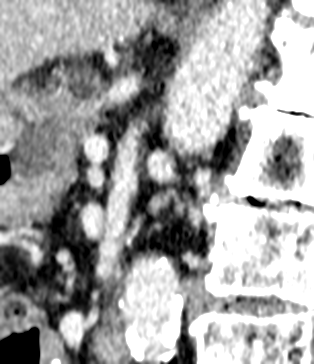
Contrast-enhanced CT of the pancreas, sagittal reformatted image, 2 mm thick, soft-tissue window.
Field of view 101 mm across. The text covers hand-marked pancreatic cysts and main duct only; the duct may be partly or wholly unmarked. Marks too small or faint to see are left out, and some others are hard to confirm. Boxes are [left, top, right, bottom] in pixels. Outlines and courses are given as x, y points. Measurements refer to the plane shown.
Pancreatic cyst, about 16 by 10 mm in this plane. Its attenuation is about 20 HU. Position of the cyst: [64, 56, 96, 103].